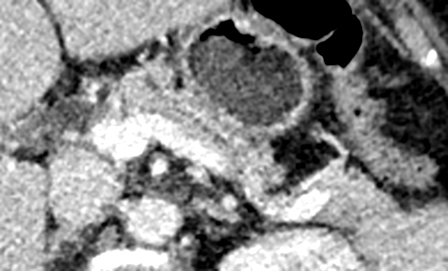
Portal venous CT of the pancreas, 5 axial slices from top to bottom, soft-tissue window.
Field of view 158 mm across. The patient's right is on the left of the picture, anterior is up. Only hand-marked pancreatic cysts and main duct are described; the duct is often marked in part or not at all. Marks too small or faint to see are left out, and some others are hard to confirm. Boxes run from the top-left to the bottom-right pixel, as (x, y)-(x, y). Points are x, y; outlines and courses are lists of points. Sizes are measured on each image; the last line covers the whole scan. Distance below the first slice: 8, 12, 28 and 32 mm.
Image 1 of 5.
No pancreatic cyst is seen on this slice. The main duct is cut in three separate segments on this slice, about 3 mm in caliber. First duct segment at (151, 84). Second duct segment at (206, 130). Position of the third duct segment: (218, 138).
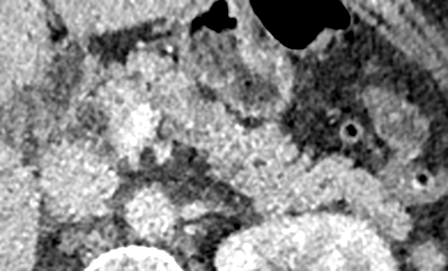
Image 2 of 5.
This slice does not pass through a cyst. The main duct is cut in three separate segments on this slice, about 3 mm in diameter. Position of the first duct segment: (135, 76). Second duct segment at (259, 162). Third duct segment at (325, 183).
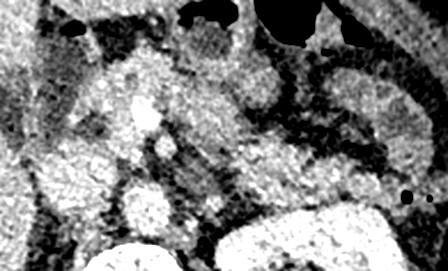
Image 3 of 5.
No pancreatic cyst is seen on this slice. The main pancreatic duct meets this plane in two places, about 3 mm wide. First duct segment: (130, 76). The second duct segment runs through (270, 174) (291, 185) (315, 188).
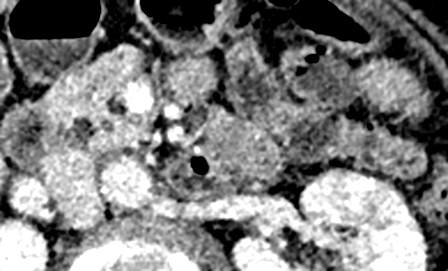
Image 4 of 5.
This slice shows a cystic lesion in the pancreas, about 8 by 5 mm. Cyst: (107, 98)-(126, 114).
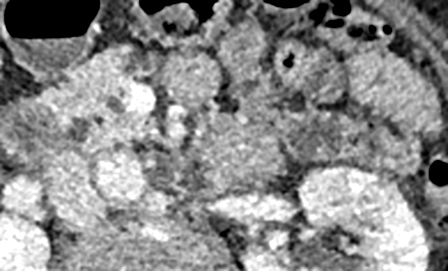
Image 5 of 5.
Pancreatic cystic lesion, about 6 by 4 mm in this plane. Cyst: (108, 98)-(122, 112).
Summary: One cystic lesion in the pancreas, 10 mm. The main duct measures up to about 3 mm.